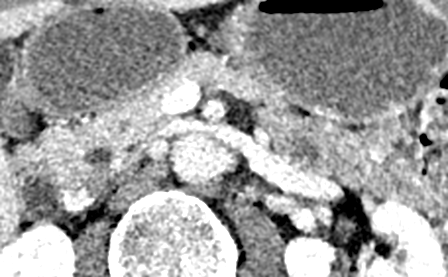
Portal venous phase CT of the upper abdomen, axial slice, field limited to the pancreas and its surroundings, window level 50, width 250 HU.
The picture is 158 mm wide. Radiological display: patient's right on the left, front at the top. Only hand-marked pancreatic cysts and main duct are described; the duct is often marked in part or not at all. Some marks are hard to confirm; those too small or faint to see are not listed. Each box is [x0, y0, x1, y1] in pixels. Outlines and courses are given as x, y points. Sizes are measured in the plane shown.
- Cysts: Pancreatic cyst, about 4 mm in this plane.
- Position: Cyst at (123, 125).
- Impression: Cyst in the pancreas.